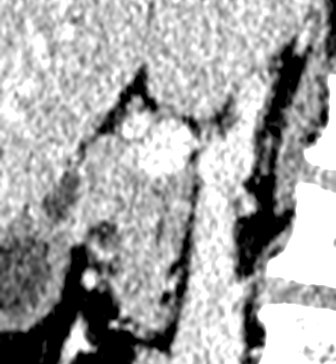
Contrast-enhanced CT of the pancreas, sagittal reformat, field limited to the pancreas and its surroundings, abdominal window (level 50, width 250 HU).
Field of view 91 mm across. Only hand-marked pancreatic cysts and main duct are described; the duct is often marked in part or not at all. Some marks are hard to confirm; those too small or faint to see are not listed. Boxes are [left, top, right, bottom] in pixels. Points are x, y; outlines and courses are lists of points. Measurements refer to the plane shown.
Description: There is a pancreatic cyst, measuring about 10 by 7 mm on this plane. It measures about -10 HU. Cyst: [83, 221, 117, 246].
Impression: Pancreatic cyst.